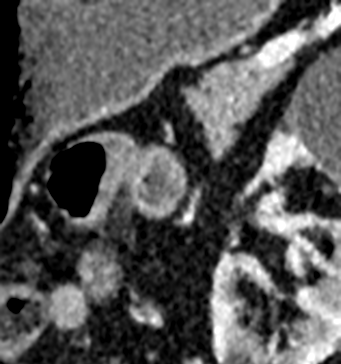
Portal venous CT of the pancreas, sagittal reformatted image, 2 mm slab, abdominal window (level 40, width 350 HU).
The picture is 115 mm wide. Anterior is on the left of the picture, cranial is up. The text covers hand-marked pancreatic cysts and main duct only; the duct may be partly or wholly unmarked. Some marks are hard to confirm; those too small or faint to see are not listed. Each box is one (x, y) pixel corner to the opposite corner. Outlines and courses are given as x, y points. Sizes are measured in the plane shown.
{"cysts": "This plane shows a cyst in the pancreas, about 4 mm.", "position": "Position of the cyst: (253, 74).", "impression": "Cyst in the pancreas."}